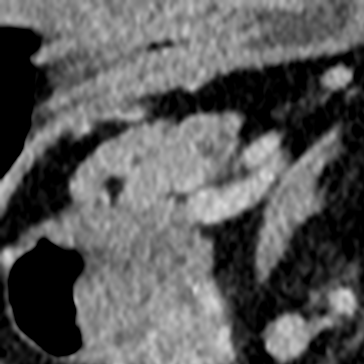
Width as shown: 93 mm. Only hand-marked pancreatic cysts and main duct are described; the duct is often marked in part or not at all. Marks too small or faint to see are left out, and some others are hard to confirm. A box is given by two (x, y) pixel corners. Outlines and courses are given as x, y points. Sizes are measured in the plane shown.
Contrast-enhanced CT of the pancreas, sagittal reformat, 3 mm slab, field of view limited to the pancreatic region, window level 50, width 300 HU.
{"cysts": "A cyst is seen in the pancreas; it measures about 6 x 4 mm here.", "main duct": "The main pancreatic duct is cut across, about 2 mm in diameter.", "position": "Cyst at (201, 142)-(221, 158). Main duct at (137, 159).", "impression": "Cyst in the pancreas. Main duct up to about 2 mm wide where seen."}